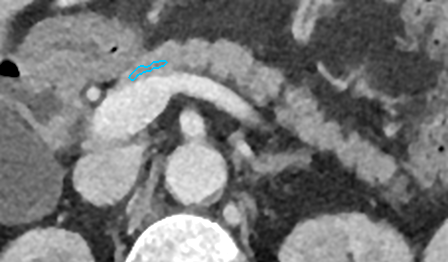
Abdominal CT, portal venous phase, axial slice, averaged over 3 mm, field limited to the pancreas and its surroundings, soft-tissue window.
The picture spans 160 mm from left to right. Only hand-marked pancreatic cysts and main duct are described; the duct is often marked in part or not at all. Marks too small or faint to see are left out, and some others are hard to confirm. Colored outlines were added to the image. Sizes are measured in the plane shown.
The blue outline marks the main pancreatic duct. No pancreatic cyst is seen on this slice. The main pancreatic duct runs in this plane for about 14 mm, about 3 mm in diameter.